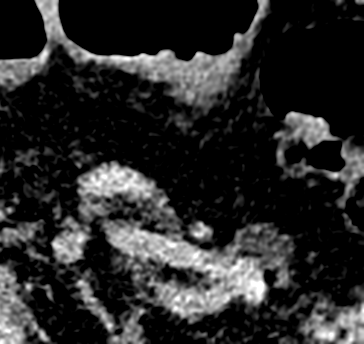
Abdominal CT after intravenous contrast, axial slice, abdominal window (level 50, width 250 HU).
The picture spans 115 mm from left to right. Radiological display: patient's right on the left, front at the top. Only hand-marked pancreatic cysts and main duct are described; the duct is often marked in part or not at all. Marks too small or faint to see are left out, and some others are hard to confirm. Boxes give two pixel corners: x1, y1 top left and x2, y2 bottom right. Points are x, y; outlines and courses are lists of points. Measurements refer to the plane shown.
Pancreatic cyst, about 19 x 10 mm in this plane. Its attenuation is about 0 HU. Position of the cyst: x1=234 y1=225 x2=292 y2=258.